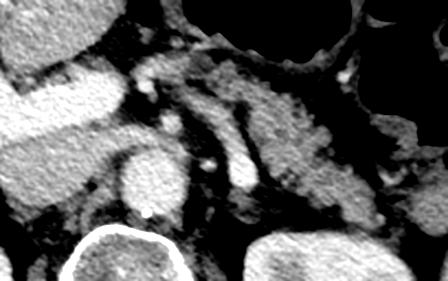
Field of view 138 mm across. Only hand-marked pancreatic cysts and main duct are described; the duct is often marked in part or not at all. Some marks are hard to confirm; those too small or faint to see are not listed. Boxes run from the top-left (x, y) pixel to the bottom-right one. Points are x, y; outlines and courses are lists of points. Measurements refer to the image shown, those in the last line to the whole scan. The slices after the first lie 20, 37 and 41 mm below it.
CT of the pancreas, series of 4 axial images, cranial to caudal, soft-tissue window.
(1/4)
A cyst is seen in the pancreas; it measures about 7 x 6 mm here. Its attenuation is about 10 HU. Cyst at (189, 57) to (207, 77).
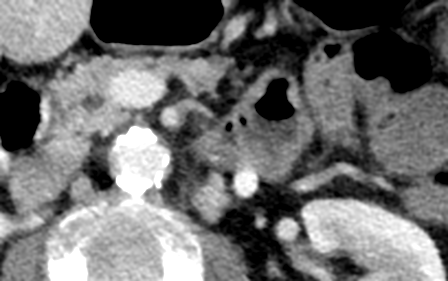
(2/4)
Pancreatic cyst, about 8 x 5 mm in this plane. Cyst at (80, 93) to (103, 110).
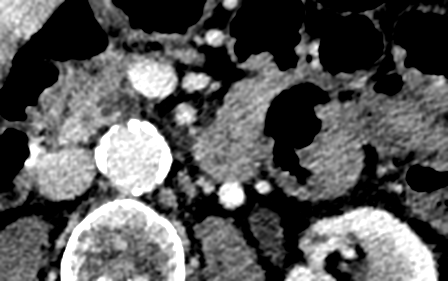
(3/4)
Pancreatic cyst, about 11 x 6 mm in this plane. Outline of the cyst: 121,92 126,92 132,95 137,111 135,113 124,113 115,110 106,113 104,111 105,104.
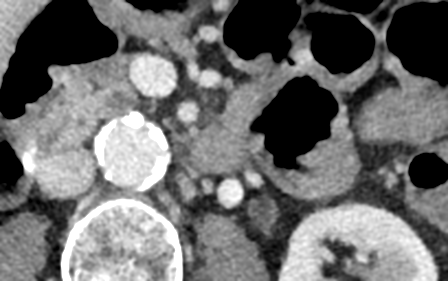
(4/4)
Pancreatic cyst, about 8 by 6 mm in this plane. Position of the cyst: (107, 93) to (131, 112).
Summary: Three cystic lesions of the pancreas, the largest 12 mm.